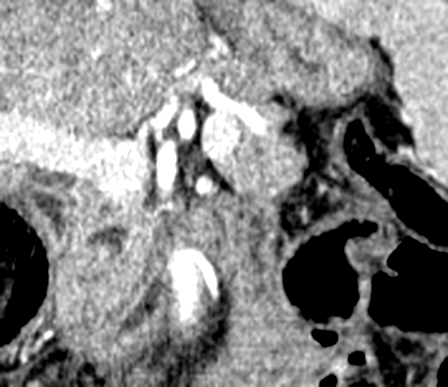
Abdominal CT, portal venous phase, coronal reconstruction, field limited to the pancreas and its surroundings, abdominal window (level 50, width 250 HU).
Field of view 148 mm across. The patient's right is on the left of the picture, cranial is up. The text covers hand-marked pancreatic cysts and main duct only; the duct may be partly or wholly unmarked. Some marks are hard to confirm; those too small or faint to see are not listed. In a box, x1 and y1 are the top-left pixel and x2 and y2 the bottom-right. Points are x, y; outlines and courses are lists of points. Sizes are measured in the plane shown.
Findings: There is a pancreatic cyst, measuring about 13 x 9 mm on this plane. Its attenuation is about 15 HU; the surrounding tissue measures about 110 HU. It lies about 4 mm from the main duct. The main duct is cut in two separate segments on this plane, about 3 mm in caliber. Cyst: x1=89 y1=223 x2=126 y2=251. Position of the first duct segment: (105, 208). Second duct segment: (259, 151).
Conclusion: Pancreatic cyst, up to 13 mm. Main duct up to about 3 mm wide where seen.